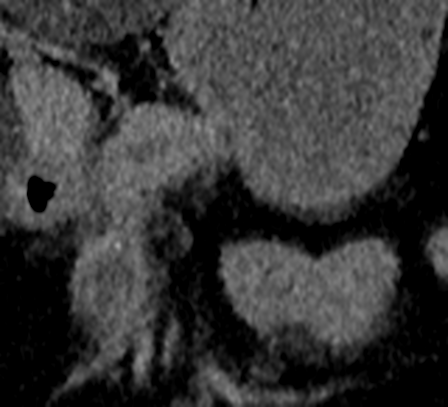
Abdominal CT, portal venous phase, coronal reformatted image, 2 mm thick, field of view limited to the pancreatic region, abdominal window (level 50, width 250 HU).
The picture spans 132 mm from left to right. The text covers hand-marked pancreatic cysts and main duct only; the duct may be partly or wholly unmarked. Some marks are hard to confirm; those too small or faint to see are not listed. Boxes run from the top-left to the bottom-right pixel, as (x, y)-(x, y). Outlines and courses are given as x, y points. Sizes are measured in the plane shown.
FINDINGS: There is a pancreatic cyst, measuring about 2.3 x 1.5 cm on this plane. Its attenuation is about 0 HU. The edge of the cyst runs through (125, 245) (127, 245) (125, 254) (138, 272) (134, 278) (136, 293) (129, 299) (123, 299) (105, 315) (100, 314) (90, 304) (87, 306) (79, 304) (79, 273) (92, 268) (96, 262) (104, 259) (108, 250) (112, 249) (121, 252).
Summary: 23 mm cyst in the pancreas.